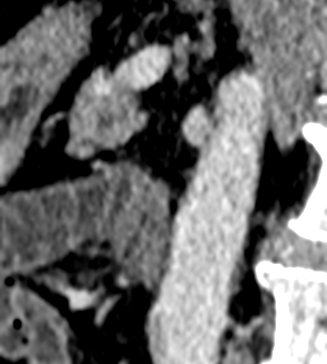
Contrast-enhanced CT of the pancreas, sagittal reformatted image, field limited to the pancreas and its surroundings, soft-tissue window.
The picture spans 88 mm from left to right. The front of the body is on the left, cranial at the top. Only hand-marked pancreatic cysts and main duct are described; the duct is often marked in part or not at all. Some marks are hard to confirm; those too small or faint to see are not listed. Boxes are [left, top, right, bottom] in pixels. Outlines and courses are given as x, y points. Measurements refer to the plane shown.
On this image: There is a pancreatic cystic lesion, measuring about 5 mm on this plane. Position of the cyst: [97, 116, 114, 129].
Summary: Pancreatic cystic lesion.